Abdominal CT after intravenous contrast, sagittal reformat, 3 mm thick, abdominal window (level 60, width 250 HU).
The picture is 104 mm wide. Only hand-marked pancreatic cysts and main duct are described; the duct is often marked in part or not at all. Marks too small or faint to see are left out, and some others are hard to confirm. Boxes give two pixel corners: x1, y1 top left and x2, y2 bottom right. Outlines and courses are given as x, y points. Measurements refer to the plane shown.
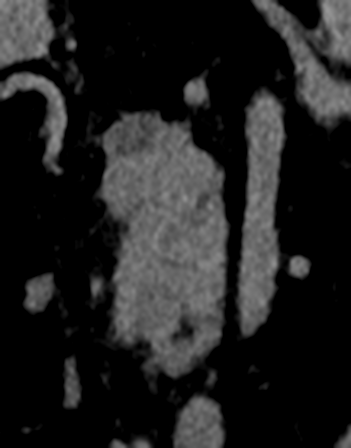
- Cysts: There is a pancreatic cystic lesion, measuring about 14 by 10 mm on this plane.
- Measurements: It measures about 10 HU.
- Position: Position of the cyst: x1=114 y1=119 x2=157 y2=155.
- Impression: Cystic lesion in the pancreas.